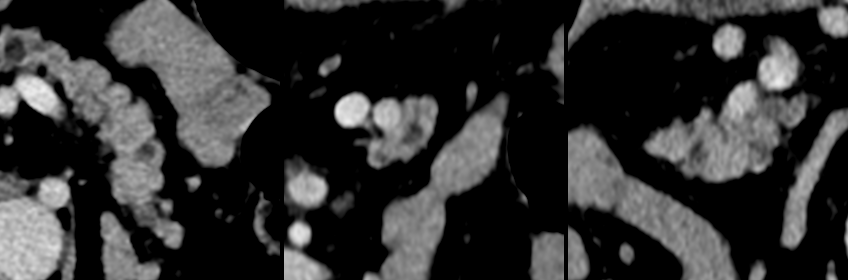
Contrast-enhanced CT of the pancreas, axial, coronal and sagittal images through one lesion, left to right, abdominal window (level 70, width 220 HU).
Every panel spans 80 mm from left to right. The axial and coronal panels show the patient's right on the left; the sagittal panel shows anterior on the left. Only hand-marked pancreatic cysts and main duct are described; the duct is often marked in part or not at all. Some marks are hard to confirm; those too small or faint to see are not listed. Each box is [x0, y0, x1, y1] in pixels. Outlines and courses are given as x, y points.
The three planes cross in a pancreatic cystic lesion. Here it spans about 7 mm from side to side, 6 mm from front to back and 8 mm from top to bottom. The panels also cut one other cystic lesion. The main pancreatic duct is visible on the axial panel, about 3 mm in diameter. Position of the cyst on the axial panel: [134, 141, 154, 161]. Position of the cyst on the coronal panel: [400, 119, 422, 146]. Cyst on the sagittal panel at [687, 139, 708, 164].